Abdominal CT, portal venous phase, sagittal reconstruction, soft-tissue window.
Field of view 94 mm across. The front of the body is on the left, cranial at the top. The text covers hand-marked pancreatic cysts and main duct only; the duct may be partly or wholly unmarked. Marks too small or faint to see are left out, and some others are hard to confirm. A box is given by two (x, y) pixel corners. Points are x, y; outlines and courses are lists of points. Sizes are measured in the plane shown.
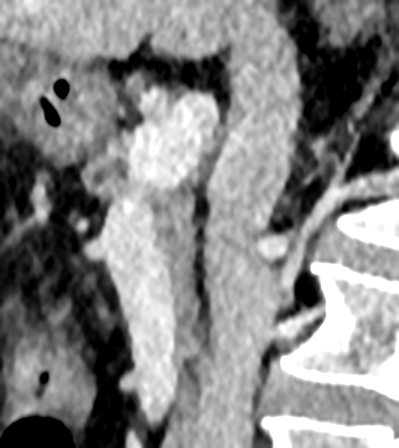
Findings: Pancreatic cyst, about 4 mm in this plane. The main pancreatic duct is cut across, about 3 mm in caliber. Cyst at (98, 175). Main duct at (119, 166).
Summary: 4 mm cyst in the pancreas. Main duct up to about 3 mm wide where seen.